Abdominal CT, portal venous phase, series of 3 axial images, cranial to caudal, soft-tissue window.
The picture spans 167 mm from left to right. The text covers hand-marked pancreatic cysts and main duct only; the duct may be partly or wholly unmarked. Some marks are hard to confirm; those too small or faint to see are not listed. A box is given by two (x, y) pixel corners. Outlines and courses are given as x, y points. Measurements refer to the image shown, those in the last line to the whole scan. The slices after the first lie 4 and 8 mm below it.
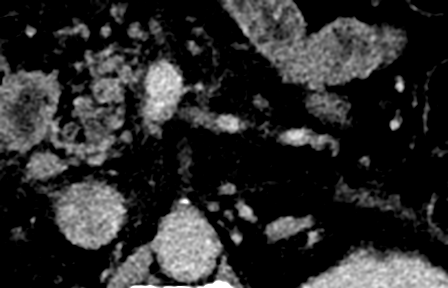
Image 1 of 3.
Pancreatic cystic lesion, about 8 by 6 mm in this plane. Cyst: (93, 114)-(107, 133).
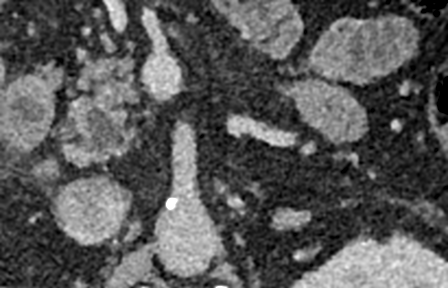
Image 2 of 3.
Pancreatic cystic lesion, about 17 by 10 mm in this plane. It measures about 10 HU, against about 55 HU in the tissue around it. Position of the cyst: (86, 107)-(114, 150).
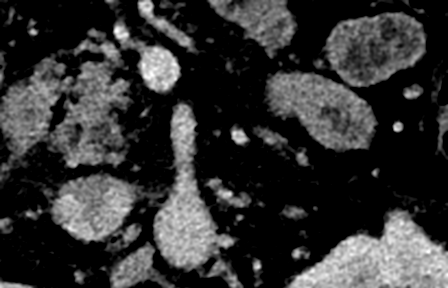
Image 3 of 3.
This slice shows a cystic lesion in the pancreas, about 11 x 9 mm. Cyst: (90, 122)-(114, 145).
Summary: Pancreatic cystic lesion, up to 18 mm.